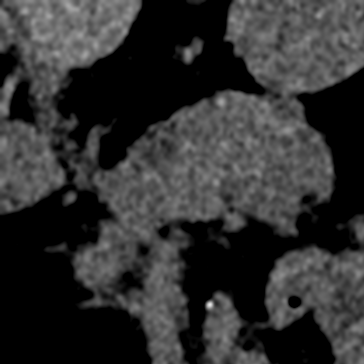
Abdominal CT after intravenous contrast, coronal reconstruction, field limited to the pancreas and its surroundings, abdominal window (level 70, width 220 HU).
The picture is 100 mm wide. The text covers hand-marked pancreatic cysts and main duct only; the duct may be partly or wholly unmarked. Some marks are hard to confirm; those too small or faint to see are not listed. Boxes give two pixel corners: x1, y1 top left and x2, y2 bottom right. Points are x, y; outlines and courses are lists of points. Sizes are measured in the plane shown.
On this image: This plane shows a cyst in the pancreas, about 15 by 10 mm. It measures about 10 HU. Cyst: x1=139 y1=124 x2=176 y2=166.
IMPRESSION: Pancreatic cyst, up to 15 mm.